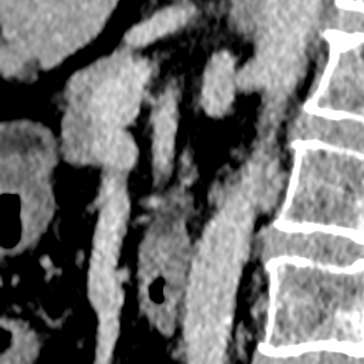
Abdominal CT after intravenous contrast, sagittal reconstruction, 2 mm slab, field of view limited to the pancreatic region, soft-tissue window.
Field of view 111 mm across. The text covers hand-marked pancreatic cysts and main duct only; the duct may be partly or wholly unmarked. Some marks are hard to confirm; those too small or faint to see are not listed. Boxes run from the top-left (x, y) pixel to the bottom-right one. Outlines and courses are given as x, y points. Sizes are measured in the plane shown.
- Cysts: This plane shows a cyst in the pancreas, about 13 x 12 mm.
- Position: Outline of the cyst: 162,197 167,197 180,203 188,213 177,224 173,232 167,235 156,235 148,225 146,215 162,201.
- Impression: Cyst in the pancreas.